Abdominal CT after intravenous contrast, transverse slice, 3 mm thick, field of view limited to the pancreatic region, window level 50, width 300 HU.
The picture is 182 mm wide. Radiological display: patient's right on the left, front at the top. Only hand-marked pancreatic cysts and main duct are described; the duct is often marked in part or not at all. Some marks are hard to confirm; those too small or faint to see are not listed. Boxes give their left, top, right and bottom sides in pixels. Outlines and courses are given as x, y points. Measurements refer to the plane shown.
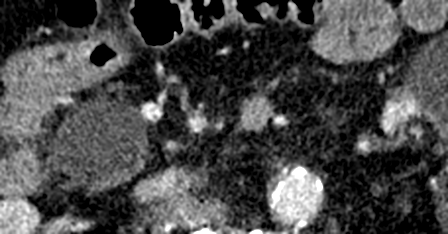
FINDINGS: There is a pancreatic cystic lesion, measuring about 4.0 x 2.9 cm on this slice. It measures about 5 HU. Cyst at left=52, top=100, right=144, bottom=187.
Impression: Cystic lesion in the pancreas.